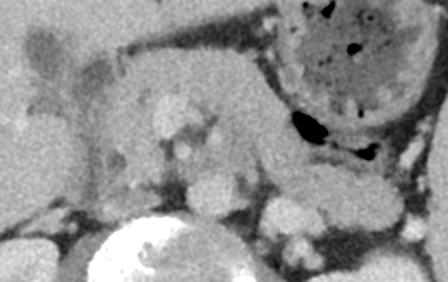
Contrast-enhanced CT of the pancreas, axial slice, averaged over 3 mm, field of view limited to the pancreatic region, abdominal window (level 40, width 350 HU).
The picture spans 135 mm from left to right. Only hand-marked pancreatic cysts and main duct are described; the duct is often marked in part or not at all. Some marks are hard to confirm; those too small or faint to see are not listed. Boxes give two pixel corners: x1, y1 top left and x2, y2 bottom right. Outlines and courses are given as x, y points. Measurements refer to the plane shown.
- Main duct: The main pancreatic duct is cut across, about 3 mm in caliber.
- Position: Main duct at (141, 99).
- Impression: Main duct up to about 3 mm wide where seen.